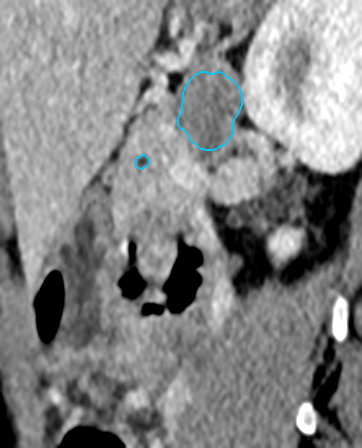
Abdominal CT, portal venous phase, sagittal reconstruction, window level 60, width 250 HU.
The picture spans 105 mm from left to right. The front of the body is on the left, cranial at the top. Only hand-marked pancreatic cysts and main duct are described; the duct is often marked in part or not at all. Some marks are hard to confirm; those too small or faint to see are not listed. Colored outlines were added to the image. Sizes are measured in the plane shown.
The structure outlined in blue is the main pancreatic duct. No pancreatic cyst is seen on this plane. The main pancreatic duct meets this plane in two places, 3 to 14 mm in caliber.